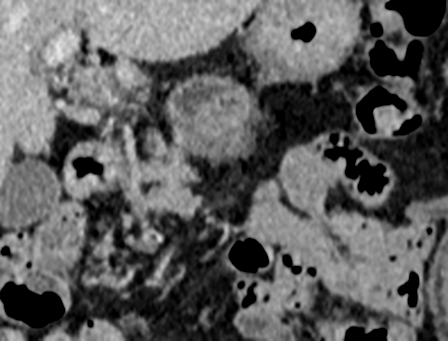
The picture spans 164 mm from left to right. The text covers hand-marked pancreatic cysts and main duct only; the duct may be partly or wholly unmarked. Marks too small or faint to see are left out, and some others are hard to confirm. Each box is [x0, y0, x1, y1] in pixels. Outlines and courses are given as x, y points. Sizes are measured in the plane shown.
Abdominal CT, portal venous phase, coronal reformatted image, field of view limited to the pancreatic region, window level 50, width 300 HU.
{"cysts": "A cyst is seen in the pancreas; it measures about 5 mm here.", "position": "Cyst: [147, 142, 155, 154].", "impression": "Cyst in the pancreas."}